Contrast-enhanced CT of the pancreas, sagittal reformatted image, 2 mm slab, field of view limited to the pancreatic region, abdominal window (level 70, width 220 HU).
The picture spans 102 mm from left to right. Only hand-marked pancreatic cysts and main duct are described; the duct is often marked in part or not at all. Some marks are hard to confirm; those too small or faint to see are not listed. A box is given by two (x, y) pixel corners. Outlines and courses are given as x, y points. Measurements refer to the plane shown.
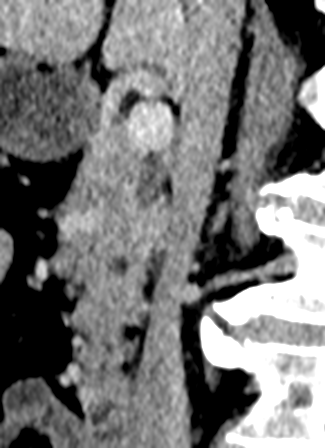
On this image: Pancreatic cyst, about 4 mm in this plane. Cyst at (92, 247).
Impression: Pancreatic cyst.